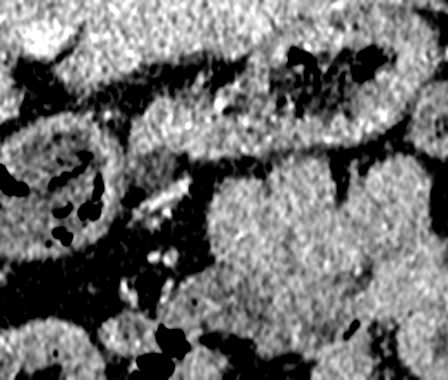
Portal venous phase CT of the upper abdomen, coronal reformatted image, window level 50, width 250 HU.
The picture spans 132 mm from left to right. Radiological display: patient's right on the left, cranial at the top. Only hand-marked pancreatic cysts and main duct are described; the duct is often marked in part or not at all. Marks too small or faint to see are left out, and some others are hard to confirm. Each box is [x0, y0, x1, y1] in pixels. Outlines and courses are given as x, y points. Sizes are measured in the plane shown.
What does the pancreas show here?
A cyst is seen in the pancreas; it measures about 1.2 x 1.0 cm here. Its attenuation is about 0 HU. Cyst: [138, 148, 174, 182].